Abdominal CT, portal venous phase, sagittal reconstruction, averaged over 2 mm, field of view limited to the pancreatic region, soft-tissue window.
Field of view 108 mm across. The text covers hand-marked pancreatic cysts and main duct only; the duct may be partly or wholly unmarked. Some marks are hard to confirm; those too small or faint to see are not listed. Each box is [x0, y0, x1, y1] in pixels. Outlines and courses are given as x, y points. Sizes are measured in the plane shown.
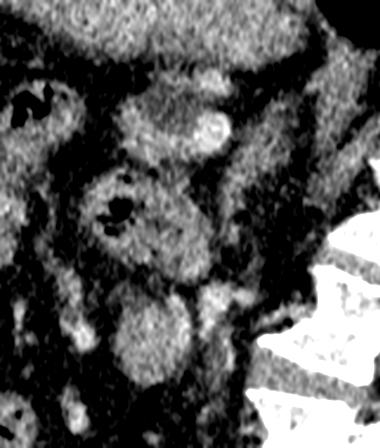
- Cysts: There is a pancreatic cystic lesion, measuring about 24 x 14 mm on this plane.
- Position: Outline of the cyst: 183,85 190,85 199,91 214,95 217,98 215,105 206,110 198,118 188,134 159,129 154,126 143,117 142,109 136,104 133,98 137,95 146,95.
- Impression: Pancreatic cystic lesion.